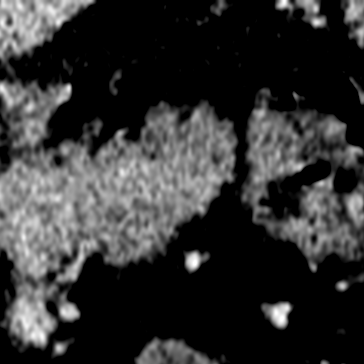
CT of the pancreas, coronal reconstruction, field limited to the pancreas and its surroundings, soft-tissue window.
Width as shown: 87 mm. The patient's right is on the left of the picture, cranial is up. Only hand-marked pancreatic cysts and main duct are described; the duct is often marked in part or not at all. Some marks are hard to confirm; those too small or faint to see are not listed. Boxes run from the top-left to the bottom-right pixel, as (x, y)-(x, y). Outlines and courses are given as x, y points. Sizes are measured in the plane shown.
On this image: Pancreatic cystic lesion, about 4 mm in this plane. Cyst: (216, 156).
Conclusion: 4 mm cystic lesion in the pancreas.